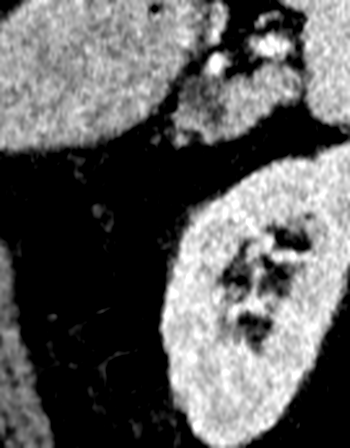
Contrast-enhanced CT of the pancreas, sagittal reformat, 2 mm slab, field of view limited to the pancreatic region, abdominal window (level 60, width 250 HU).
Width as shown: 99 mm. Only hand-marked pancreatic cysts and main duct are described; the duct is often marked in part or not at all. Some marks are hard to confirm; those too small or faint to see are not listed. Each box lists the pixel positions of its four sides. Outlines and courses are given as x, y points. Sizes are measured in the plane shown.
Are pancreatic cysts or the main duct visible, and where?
There is a pancreatic cyst, measuring about 16 by 12 mm on this plane. Its attenuation is about 10 HU. Outline of the cyst: (203, 71) (220, 83) (221, 94) (225, 100) (223, 114) (216, 125) (207, 124) (205, 122) (206, 114) (204, 112) (194, 112) (180, 100) (185, 81).